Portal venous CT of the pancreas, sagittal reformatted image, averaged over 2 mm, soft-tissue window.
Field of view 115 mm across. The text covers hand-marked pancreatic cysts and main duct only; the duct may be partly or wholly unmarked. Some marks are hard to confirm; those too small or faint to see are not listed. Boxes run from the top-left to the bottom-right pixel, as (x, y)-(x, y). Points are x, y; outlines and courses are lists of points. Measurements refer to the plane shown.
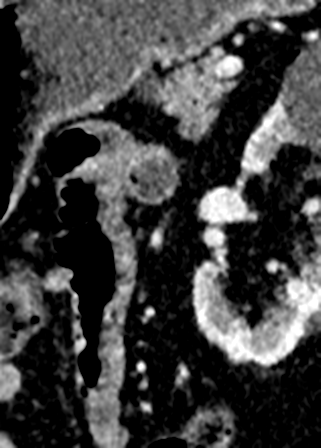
- Cysts: A cyst is seen in the pancreas; it measures about 9 by 8 mm here.
- Measurements: It measures about 0 HU.
- Position: Cyst: (136, 74)-(156, 98).
- Impression: Cyst in the pancreas.